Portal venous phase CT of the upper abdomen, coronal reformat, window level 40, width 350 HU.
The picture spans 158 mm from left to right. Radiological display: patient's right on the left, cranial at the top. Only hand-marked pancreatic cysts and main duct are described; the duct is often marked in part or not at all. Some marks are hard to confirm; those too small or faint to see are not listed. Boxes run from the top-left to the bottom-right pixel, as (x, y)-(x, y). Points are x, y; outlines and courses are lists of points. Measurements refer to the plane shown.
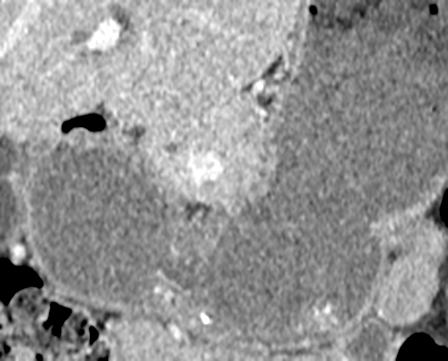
- Cysts: This plane does not pass through a cyst.
- Main duct: The main pancreatic duct meets this plane in two places, about 3 mm wide.
- Position: Position of the first duct segment: (170, 146). Position of the second duct segment: (245, 136).
- Impression: Main duct up to about 3 mm wide where seen.